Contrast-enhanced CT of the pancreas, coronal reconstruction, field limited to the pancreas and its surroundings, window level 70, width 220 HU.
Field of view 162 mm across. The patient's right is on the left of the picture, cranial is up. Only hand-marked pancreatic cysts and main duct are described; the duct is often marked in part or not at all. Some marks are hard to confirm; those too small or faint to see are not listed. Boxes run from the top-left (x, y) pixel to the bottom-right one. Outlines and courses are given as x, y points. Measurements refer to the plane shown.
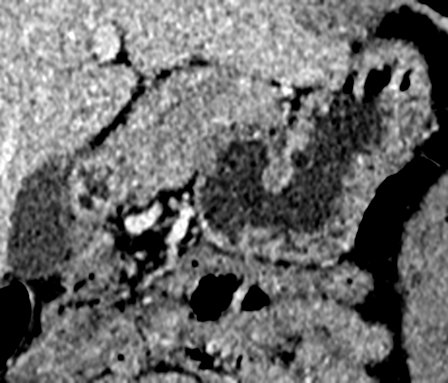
No pancreatic cyst is seen on this plane. The main duct crosses this plane, about 2 mm wide. Position of the main duct: (161, 119).